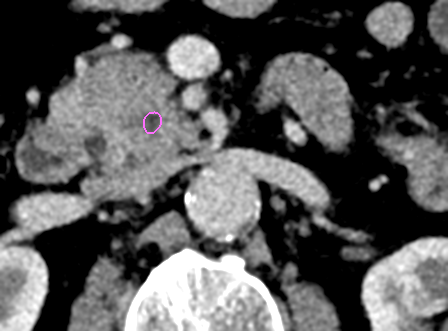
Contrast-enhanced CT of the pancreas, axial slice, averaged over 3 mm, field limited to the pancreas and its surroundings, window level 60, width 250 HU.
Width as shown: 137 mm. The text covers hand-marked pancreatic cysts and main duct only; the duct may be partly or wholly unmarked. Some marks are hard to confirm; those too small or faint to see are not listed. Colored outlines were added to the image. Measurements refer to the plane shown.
The structure outlined in pink is the main pancreatic duct. The main pancreatic duct is cut across, about 6 mm in caliber.